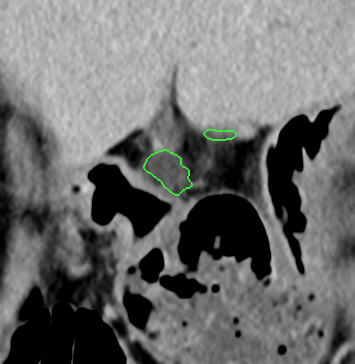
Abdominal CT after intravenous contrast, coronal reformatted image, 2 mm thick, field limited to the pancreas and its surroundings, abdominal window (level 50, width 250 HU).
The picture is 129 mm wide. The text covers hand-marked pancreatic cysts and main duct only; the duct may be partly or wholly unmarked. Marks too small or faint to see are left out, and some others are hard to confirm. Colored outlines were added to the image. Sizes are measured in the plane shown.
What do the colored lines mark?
The structure outlined in green is a cystic lesion of the pancreas. A single pancreatic lesion appears as two separate cystic areas that join on other planes. They are listed from left to right on the picture. The first is about 18 x 11 mm. The second measures about 11 by 3 mm.